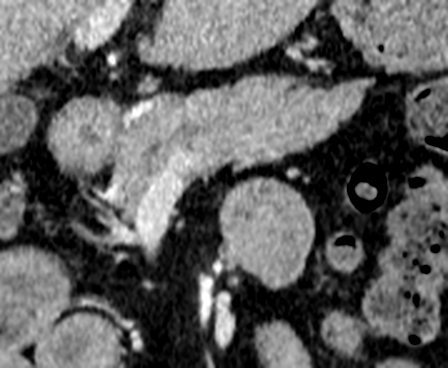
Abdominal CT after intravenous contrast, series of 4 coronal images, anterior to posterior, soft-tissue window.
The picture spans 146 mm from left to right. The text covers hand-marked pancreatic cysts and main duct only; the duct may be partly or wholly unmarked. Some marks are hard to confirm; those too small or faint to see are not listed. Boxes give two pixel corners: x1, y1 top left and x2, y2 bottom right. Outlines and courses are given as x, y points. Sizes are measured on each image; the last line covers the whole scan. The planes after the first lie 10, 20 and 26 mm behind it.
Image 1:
No pancreatic cyst is seen on this plane. The main pancreatic duct meets this plane in two places, about 3 mm in diameter. Position of the first duct segment: (154, 148). Second duct segment at (188, 132).
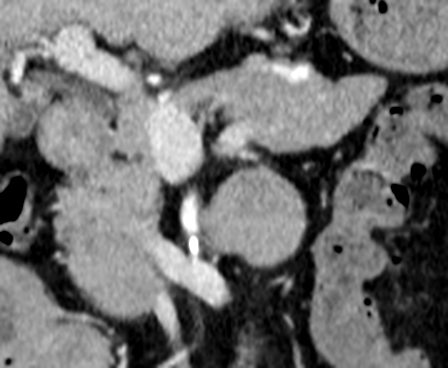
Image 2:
A cystic lesion is seen in the pancreas; it measures about 6 by 4 mm here. The main duct crosses this plane, about 3 mm in diameter. Position of the cyst: x1=111 y1=150 x2=126 y2=162. Main duct at (137, 157).
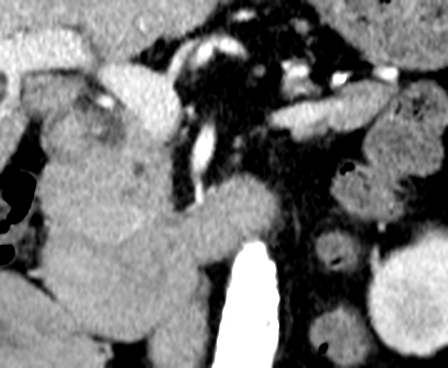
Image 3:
No pancreatic cyst is seen on this plane. The main pancreatic duct is cut across, about 4 mm in diameter. Main duct: (139, 169).
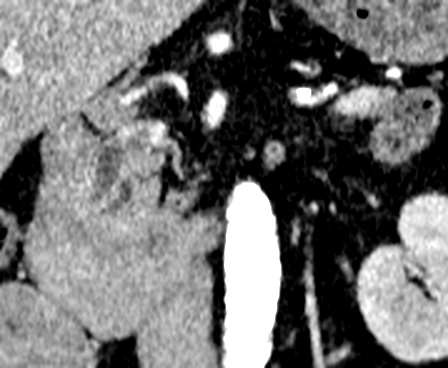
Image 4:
No pancreatic cyst is seen on this plane. The main pancreatic duct is cut across, about 4 mm wide. Main duct: (124, 196).
IMPRESSION: Largest pancreatic cystic lesion up to 7 mm. Main pancreatic duct up to about 4 mm.